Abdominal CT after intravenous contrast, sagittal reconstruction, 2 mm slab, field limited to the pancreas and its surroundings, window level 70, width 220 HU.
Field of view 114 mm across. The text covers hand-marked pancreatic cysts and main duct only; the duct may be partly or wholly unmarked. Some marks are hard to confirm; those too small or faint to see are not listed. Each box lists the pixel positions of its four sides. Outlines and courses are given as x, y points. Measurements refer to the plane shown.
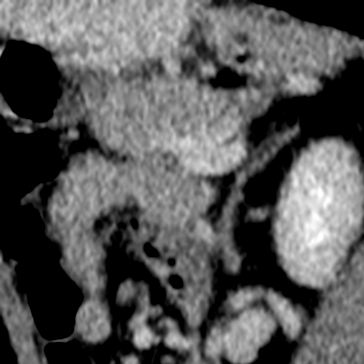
This plane shows a cystic lesion in the pancreas, about 4 mm. Cyst at (127, 112).